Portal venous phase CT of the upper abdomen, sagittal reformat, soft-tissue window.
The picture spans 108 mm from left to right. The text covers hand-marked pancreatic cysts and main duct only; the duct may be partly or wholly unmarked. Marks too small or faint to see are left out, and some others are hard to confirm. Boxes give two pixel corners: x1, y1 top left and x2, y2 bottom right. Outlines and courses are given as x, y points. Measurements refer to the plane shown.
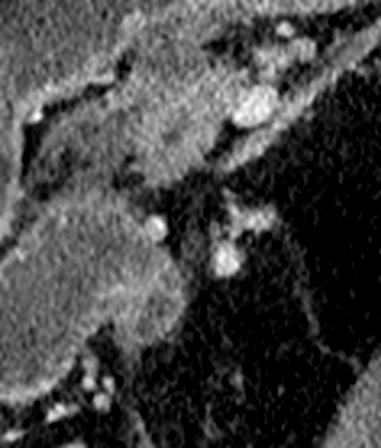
FINDINGS: No pancreatic cyst is seen on this plane. The main pancreatic duct is cut across, about 4 mm in diameter. Main duct: (177, 133).
Summary: Main pancreatic duct up to about 4 mm in this view.